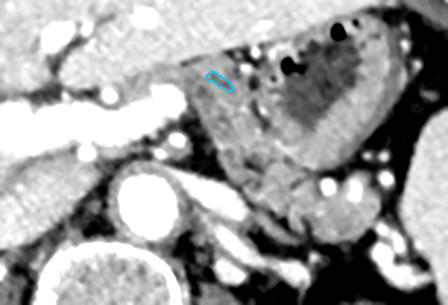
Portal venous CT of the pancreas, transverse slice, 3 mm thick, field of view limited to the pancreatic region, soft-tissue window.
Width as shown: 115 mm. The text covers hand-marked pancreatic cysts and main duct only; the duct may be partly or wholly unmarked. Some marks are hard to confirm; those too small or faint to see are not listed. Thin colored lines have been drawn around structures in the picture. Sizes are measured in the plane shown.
Findings: The structure outlined in blue is the main pancreatic duct. No pancreatic cyst is seen on this slice. The main pancreatic duct is cut across, about 3 mm in diameter.
Impression: Main pancreatic duct up to about 3 mm in this view.